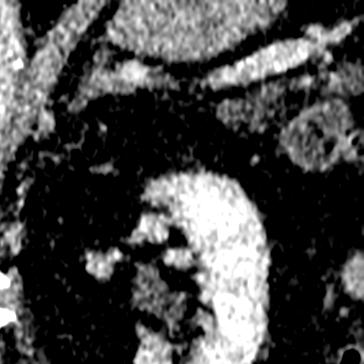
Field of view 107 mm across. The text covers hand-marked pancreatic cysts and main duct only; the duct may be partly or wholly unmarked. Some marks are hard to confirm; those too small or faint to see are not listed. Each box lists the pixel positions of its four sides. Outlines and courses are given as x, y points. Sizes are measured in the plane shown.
Portal venous phase CT of the upper abdomen, coronal reformatted image, field of view limited to the pancreatic region, abdominal window (level 50, width 250 HU).
{"cysts": "Pancreatic cyst, about 10 by 6 mm in this plane. It is cut off by the edge of the picture.", "position": "The edge of the cyst runs through (339, 71) (363, 72) (363, 86) (359, 88) (348, 88) (334, 73).", "impression": "Pancreatic cyst."}